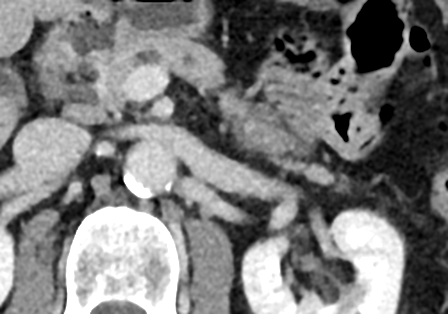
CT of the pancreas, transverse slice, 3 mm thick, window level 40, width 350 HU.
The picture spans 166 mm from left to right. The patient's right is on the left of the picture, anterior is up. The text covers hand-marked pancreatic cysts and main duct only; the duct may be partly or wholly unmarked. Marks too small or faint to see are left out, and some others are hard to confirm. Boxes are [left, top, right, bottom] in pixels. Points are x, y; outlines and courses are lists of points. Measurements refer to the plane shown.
Findings: This slice shows a cystic lesion in the pancreas, about 4 mm. The main pancreatic duct is cut across, about 5 mm wide. Position of the cyst: (187, 59). Main duct at (153, 56).
IMPRESSION: Pancreatic cystic lesion. Main duct up to about 5 mm wide where seen.